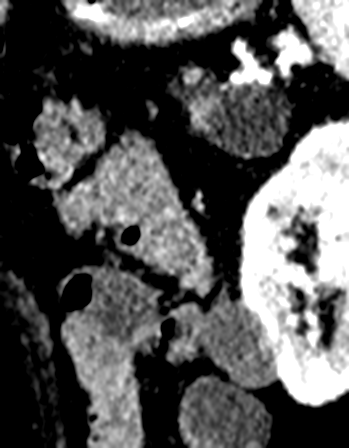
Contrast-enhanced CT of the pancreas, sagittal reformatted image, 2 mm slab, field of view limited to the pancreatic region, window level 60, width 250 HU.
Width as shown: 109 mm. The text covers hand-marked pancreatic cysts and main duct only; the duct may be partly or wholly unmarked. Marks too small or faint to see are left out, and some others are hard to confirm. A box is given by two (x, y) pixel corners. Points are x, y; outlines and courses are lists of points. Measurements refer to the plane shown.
{"cysts": "This plane shows a cyst in the pancreas, about 2.8 x 2.2 cm.", "measurements": "It measures about 0 HU.", "position": "Outline of the cyst: (245, 84) (256, 84) (263, 88) (280, 93) (292, 105) (291, 110) (283, 120) (282, 123) (285, 130) (279, 135) (278, 142) (270, 149) (260, 150) (255, 154) (244, 152) (236, 147) (229, 148) (225, 146) (211, 133) (206, 123) (206, 118) (211, 111) (220, 108) (225, 99) (229, 98) (237, 89).", "impression": "Pancreatic cyst, up to 28 mm."}